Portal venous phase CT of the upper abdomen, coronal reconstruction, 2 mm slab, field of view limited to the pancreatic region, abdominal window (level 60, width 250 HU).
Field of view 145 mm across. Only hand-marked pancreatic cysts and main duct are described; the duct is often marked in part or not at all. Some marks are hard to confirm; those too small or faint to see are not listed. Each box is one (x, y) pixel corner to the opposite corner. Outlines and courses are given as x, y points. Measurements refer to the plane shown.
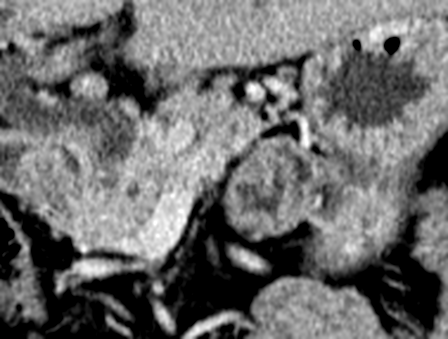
On this image: No pancreatic cyst is seen on this plane. The main duct is cut in two separate segments on this plane, about 4 mm in caliber. First duct segment: (133, 191). Position of the second duct segment: (234, 127).
Summary: Main pancreatic duct up to about 4 mm in this view.